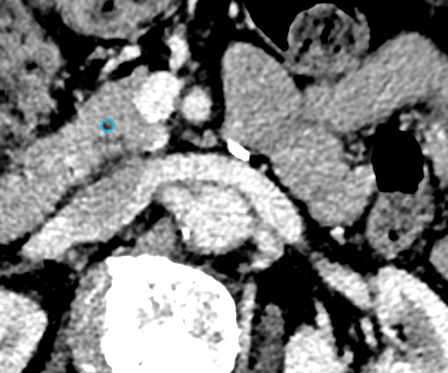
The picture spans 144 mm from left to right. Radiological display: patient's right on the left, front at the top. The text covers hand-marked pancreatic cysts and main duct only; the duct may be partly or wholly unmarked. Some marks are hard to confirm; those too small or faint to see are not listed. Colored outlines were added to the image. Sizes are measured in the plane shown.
CT of the pancreas, transverse slice, field limited to the pancreas and its surroundings, soft-tissue window.
- Outlines: The structure outlined in blue is the main pancreatic duct.
- Cysts: This slice does not pass through a cyst.
- Main duct: The main duct crosses this plane, about 3 mm in caliber.
- Impression: Main pancreatic duct up to about 3 mm in this view.